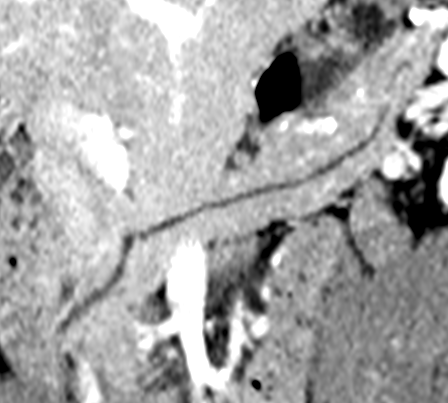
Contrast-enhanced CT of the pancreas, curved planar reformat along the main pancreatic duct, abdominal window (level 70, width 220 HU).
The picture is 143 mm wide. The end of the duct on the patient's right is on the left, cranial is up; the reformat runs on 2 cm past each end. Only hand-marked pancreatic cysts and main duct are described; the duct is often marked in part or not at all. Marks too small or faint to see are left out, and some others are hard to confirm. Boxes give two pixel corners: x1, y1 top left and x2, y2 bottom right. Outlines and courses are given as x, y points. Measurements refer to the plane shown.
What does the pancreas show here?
The main pancreatic duct can be followed for about 55 mm in one stretch, and three shorter segments are also cut; it is about 3 mm in diameter. Course of the first duct segment: 61,329 87,302 109,284 125,252 142,234 175,220. Second duct segment: (187, 214). Course of the third duct segment: 209,205 235,199 259,190 277,187 301,181. Course of the fourth duct segment: 312,176 334,163 357,148 371,137 382,112.